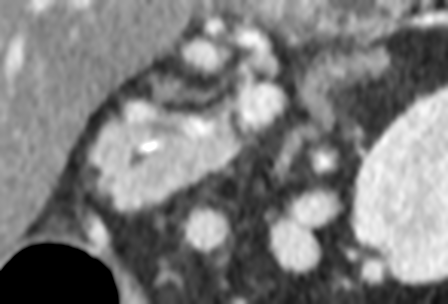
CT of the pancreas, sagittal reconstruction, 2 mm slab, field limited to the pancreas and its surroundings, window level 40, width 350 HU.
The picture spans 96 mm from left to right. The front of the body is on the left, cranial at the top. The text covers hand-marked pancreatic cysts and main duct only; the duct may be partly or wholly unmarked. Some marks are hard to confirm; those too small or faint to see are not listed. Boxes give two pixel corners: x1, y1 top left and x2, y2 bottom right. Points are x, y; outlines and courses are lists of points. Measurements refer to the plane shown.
On this image: No pancreatic cyst is seen on this plane. The main pancreatic duct is cut across, about 3 mm wide. Position of the main duct: (138, 157).
Impression: Main duct up to about 3 mm wide where seen.